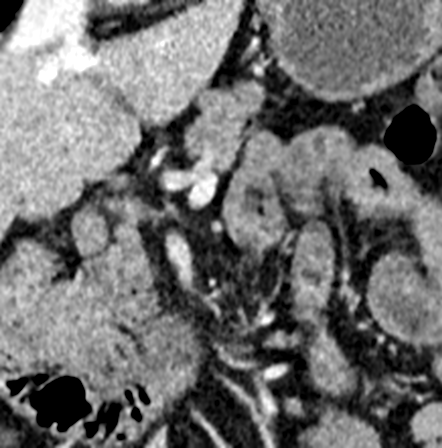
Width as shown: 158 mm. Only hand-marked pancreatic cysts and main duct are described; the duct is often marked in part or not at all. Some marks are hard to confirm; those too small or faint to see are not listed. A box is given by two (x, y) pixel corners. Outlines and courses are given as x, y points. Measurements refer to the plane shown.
Abdominal CT, portal venous phase, coronal reformat, 2 mm thick, field limited to the pancreas and its surroundings, window level 40, width 350 HU.
This plane does not pass through a cyst. The main pancreatic duct is cut across, about 3 mm wide. Main duct: (224, 114).